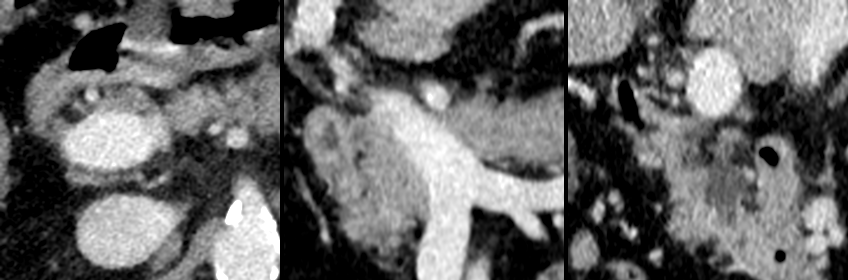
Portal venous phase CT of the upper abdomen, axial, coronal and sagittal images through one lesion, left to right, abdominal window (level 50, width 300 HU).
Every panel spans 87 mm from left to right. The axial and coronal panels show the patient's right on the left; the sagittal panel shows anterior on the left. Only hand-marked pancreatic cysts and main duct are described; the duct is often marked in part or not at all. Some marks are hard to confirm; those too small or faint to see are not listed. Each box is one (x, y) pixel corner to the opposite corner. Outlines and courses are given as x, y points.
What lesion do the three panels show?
All three panels show a cyst in the pancreas. Here it spans about 7 mm from side to side, 5 mm from front to back and 6 mm from top to bottom. Position of the cyst on the axial panel: (63, 109) to (81, 124). Position of the cyst on the coronal panel: (344, 99) to (366, 116). Cyst on the sagittal panel: (677, 102) to (692, 116).